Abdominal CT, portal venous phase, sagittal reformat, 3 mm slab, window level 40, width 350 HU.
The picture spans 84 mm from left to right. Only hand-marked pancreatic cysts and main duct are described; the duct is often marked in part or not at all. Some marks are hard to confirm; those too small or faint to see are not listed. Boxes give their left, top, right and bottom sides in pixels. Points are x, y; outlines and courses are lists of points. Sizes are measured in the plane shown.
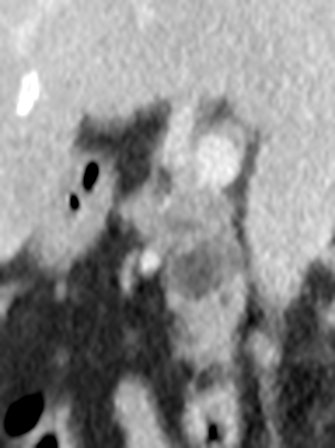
Pancreatic cystic lesion, about 14 by 13 mm in this plane. It measures about 15 HU, against about 75 HU in the tissue around it. It lies about 3 mm from the main duct. The main duct crosses this plane, about 3 mm in caliber. Cyst: left=172, top=245, right=222, bottom=297. Position of the main duct: (175, 227).